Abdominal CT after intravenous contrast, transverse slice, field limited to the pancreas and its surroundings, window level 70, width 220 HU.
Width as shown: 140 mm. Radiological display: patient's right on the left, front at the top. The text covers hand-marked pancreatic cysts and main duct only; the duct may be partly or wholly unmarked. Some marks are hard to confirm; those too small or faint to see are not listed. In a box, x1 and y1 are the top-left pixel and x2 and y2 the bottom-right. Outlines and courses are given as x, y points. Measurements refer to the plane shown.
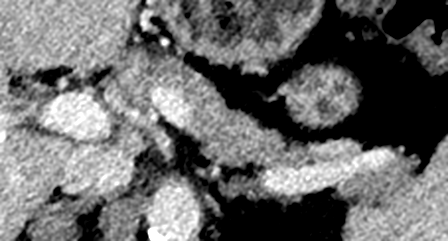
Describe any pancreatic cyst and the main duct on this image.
This slice shows a cystic lesion in the pancreas, about 6 mm. Position of the cyst: x1=146 y1=43 x2=164 y2=61.